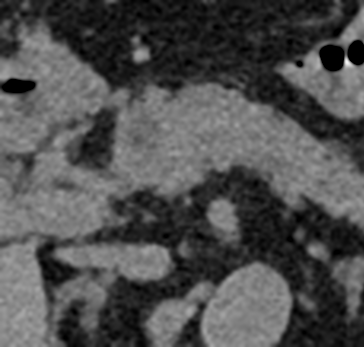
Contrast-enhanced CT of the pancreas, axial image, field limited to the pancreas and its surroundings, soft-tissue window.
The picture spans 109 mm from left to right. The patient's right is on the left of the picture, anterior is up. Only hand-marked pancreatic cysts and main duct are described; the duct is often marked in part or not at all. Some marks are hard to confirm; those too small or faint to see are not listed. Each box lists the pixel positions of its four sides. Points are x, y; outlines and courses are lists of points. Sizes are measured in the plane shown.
Findings: There is a pancreatic cyst, measuring about 12 by 10 mm on this slice. It measures about 10 HU, against about 35 HU in the tissue around it. Cyst: left=127, top=112, right=159, bottom=150.
IMPRESSION: Cyst in the pancreas.